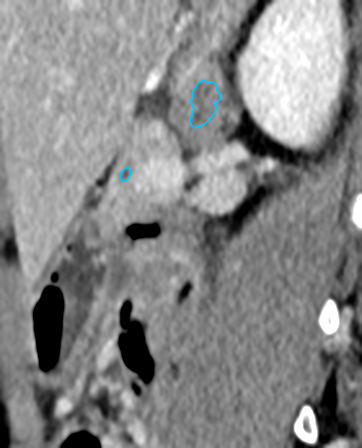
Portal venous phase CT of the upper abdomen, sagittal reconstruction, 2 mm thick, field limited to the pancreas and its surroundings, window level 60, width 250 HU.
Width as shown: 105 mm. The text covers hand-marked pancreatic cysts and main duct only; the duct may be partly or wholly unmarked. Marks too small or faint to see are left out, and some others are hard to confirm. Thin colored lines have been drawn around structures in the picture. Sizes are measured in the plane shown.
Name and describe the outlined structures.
The structure outlined in blue is the main pancreatic duct. This plane does not pass through a cyst. The main duct is cut in two separate segments on this plane, 2 to 14 mm in caliber.